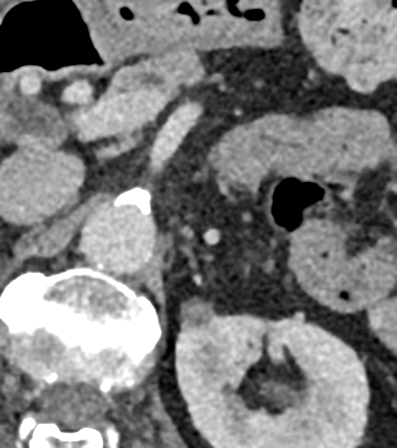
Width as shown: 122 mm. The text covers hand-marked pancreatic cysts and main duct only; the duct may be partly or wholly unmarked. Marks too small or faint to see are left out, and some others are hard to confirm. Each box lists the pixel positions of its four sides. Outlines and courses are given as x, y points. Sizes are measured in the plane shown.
Abdominal CT after intravenous contrast, axial slice, field of view limited to the pancreatic region, window level 40, width 350 HU.
- Cysts: This slice does not pass through a cyst.
- Main duct: The main pancreatic duct is cut across, about 4 mm in diameter.
- Position: Main duct at (148, 78).
- Impression: Main pancreatic duct up to about 4 mm in this view.